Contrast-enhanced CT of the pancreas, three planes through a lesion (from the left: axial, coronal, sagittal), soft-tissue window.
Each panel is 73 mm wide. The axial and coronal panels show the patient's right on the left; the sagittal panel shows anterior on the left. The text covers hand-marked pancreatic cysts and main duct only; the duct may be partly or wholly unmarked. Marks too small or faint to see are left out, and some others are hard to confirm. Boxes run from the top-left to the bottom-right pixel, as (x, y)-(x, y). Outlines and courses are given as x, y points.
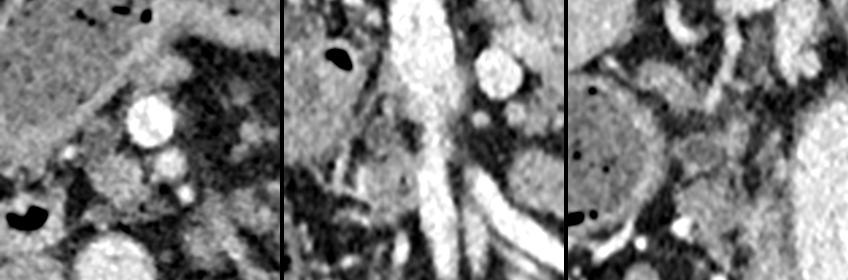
All three panels show a cyst in the pancreas. On these planes it measures about 7 mm transverse, 11 mm anteroposterior and 9 mm craniocaudal. Its attenuation is about 15 HU. Outline of the cyst on the axial panel: (98, 129) (107, 130) (110, 133) (108, 152) (100, 166) (90, 171) (86, 167) (83, 141) (86, 134). The edge of the cyst on the coronal panel runs through (377, 118) (387, 121) (391, 126) (394, 142) (388, 150) (376, 147) (367, 137) (369, 124). The edge of the cyst on the sagittal panel runs through (698, 134) (707, 136) (723, 146) (725, 150) (722, 157) (704, 165) (688, 161) (685, 157) (685, 144) (694, 135).